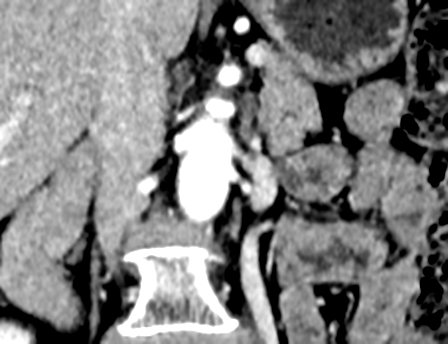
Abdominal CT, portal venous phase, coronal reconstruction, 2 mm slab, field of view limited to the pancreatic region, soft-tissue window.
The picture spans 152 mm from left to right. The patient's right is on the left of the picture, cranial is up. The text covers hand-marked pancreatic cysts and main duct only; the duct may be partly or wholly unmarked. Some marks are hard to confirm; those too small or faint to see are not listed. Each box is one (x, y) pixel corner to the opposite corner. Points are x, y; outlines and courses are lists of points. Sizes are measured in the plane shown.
Description: No pancreatic cyst is seen on this plane. The main duct crosses this plane, about 3 mm in caliber. Main duct: (288, 114).
Impression: Main duct up to about 3 mm wide where seen.